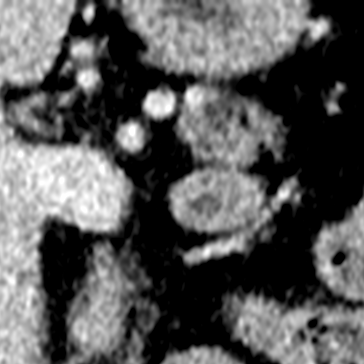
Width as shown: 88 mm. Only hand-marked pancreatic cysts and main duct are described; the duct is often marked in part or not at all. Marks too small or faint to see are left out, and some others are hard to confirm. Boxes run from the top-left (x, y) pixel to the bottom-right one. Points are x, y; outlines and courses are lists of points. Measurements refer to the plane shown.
Portal venous CT of the pancreas, coronal reformat, 2 mm slab, soft-tissue window.
A cystic lesion is seen in the pancreas; it measures about 10 x 8 mm here. It measures about 15 HU. Cyst: (203, 96) to (237, 135).